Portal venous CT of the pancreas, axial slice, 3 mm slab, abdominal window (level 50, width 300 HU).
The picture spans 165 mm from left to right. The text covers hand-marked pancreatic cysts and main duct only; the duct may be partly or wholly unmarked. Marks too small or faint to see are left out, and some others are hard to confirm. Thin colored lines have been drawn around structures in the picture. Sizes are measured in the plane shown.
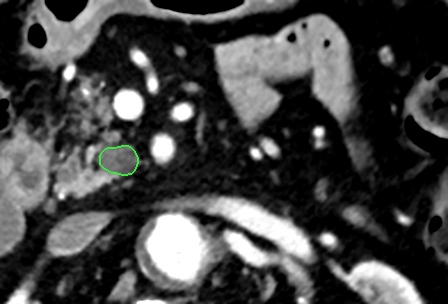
Description: The structure outlined in green is a cystic lesion of the pancreas. Pancreatic cystic lesion, about 14 by 10 mm in this plane. Its attenuation is about 25 HU.
Summary: Cystic lesion in the pancreas.